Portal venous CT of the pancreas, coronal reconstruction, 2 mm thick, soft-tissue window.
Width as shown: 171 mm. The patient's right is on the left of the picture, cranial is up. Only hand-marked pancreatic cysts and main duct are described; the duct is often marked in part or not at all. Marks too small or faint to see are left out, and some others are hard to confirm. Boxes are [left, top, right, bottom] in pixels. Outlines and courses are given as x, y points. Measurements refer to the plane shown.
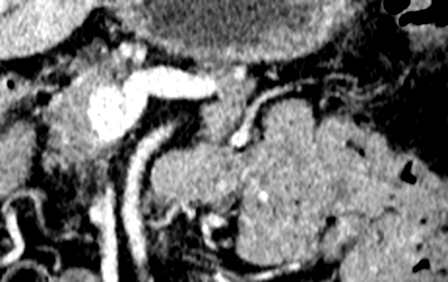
There is a pancreatic cystic lesion, measuring about 1.2 x 1.0 cm on this plane. Cyst: [77, 38, 104, 68].